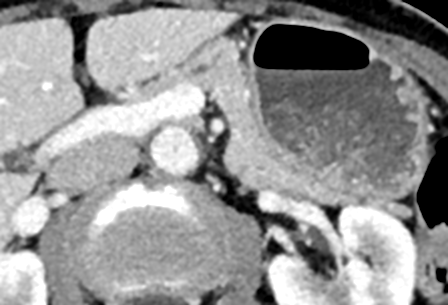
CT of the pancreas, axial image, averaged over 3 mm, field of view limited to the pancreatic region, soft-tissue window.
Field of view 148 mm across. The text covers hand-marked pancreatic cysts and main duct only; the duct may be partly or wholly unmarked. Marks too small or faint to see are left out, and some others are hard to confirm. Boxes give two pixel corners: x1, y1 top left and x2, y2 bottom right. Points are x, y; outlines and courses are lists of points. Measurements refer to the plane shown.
The main pancreatic duct is cut across, about 3 mm wide. Position of the main duct: (200, 69).